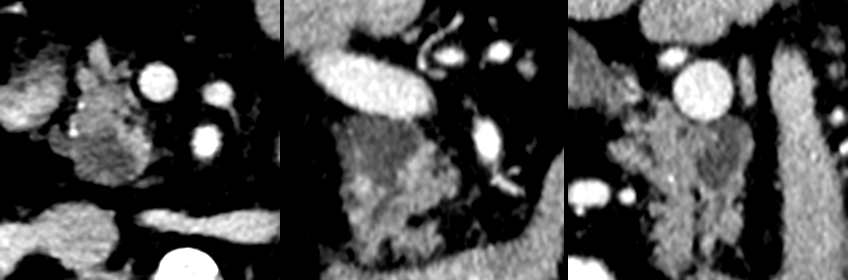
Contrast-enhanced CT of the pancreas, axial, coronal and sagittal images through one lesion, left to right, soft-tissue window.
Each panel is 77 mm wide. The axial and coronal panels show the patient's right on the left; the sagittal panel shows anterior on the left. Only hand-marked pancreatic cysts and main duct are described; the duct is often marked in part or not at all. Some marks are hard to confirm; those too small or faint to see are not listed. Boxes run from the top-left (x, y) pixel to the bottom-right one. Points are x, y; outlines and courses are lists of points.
{"lesion": "The three planes cross in a pancreatic cyst. Dimensions on these planes: 18 (transverse) x 14 (AP) x 21 (craniocaudal) mm.", "measurements": "Its attenuation is about 15 HU.", "position": "Cyst on the axial panel: (78, 130) to (134, 178). Cyst on the coronal panel: (353, 119) to (417, 193). Cyst on the sagittal panel at (695, 120) to (740, 192).", "impression": "Pancreatic cyst, up to 21 mm."}